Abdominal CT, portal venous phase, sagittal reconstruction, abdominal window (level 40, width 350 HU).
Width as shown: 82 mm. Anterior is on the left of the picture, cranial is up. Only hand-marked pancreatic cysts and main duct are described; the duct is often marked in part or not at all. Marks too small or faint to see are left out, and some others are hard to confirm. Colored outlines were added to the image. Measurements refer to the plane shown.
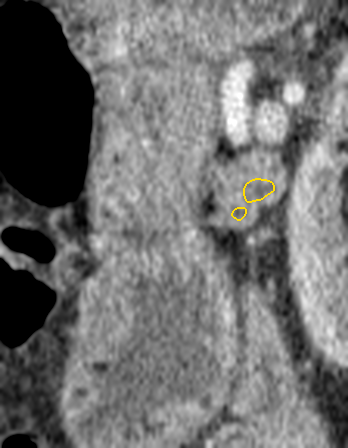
The yellow outline marks a pancreatic cyst. A single pancreatic lesion appears as two separate cystic areas that join on other planes. From left to right on the picture: The first is about 3 mm. The second is about 7 by 5 mm.